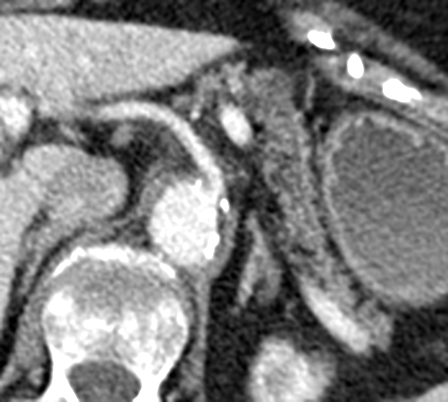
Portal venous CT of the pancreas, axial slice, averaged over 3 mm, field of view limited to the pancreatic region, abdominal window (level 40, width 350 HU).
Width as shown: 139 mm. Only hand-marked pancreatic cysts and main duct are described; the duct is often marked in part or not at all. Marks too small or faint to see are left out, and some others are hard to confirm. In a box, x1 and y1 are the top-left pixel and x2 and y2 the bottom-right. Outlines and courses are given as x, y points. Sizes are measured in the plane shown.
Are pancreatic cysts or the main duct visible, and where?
A cystic lesion is seen in the pancreas; it measures about 9 by 7 mm here. Position of the cyst: x1=264 y1=73 x2=292 y2=93.